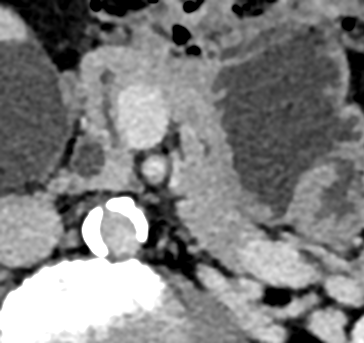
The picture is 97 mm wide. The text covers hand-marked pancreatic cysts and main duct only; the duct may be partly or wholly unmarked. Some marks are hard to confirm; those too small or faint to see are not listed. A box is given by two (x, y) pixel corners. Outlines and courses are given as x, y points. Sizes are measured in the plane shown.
Portal venous phase CT of the upper abdomen, axial image, soft-tissue window.
On this image: The main duct is cut in three separate segments on this slice, 2 to 4 mm in diameter. First duct segment: (106, 75). The second duct segment runs through (105, 93) (109, 122) (114, 142). Third duct segment at (207, 147).
IMPRESSION: Main duct up to about 4 mm wide where seen.